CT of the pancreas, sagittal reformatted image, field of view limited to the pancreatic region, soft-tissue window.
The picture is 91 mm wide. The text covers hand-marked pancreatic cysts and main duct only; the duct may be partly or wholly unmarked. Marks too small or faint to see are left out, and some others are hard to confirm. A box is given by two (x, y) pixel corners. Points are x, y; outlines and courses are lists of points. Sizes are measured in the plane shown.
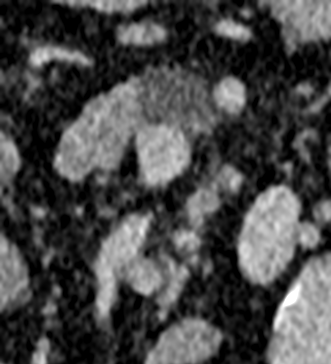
Description: There is a pancreatic cystic lesion, measuring about 2.8 x 2.0 cm on this plane. Its attenuation is about 10 HU. The edge of the cyst runs through (161, 64) (165, 64) (178, 72) (196, 73) (204, 78) (206, 85) (201, 97) (204, 101) (215, 104) (221, 121) (213, 133) (210, 144) (193, 144) (179, 130) (173, 127) (162, 123) (146, 123) (139, 119) (137, 95) (143, 86) (142, 73) (147, 66) (158, 66).
Summary: 28 mm cystic lesion in the pancreas.